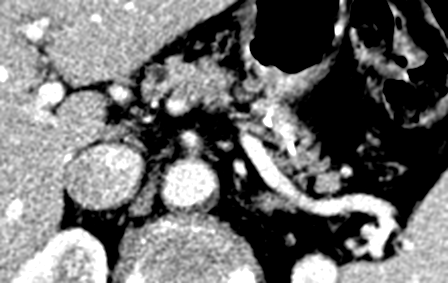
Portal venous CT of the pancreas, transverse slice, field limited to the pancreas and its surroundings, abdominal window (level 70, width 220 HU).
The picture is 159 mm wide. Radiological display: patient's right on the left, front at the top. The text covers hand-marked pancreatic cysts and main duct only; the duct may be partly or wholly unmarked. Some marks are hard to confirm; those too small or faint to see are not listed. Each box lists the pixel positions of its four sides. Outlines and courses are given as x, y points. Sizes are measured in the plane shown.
Findings: This slice shows a cystic lesion in the pancreas, about 6 by 4 mm. Position of the cyst: left=153, top=66, right=167, bottom=77.
Summary: Pancreatic cystic lesion.